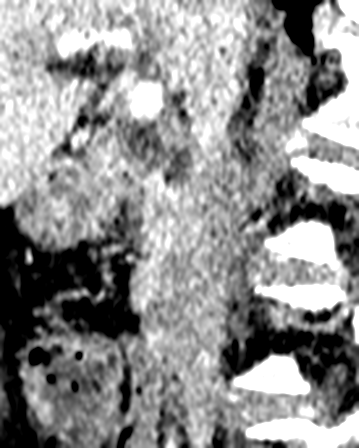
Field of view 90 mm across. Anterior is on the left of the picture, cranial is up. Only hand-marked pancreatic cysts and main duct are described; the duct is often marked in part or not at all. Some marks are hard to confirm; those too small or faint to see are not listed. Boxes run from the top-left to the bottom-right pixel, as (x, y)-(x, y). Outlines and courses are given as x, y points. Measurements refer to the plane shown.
Portal venous phase CT of the upper abdomen, sagittal reformatted image, field limited to the pancreas and its surroundings, abdominal window (level 60, width 250 HU).
- Cysts: Two pancreatic cystic lesions are seen on this plane. From left to right on the picture: The first measures about 7 x 5 mm. The second is about 7 x 5 mm.
- Position: First cyst at (119, 223)-(143, 243). Second cyst: (161, 164)-(188, 184).
- Impression: Two cystic lesions of the pancreas on this image.